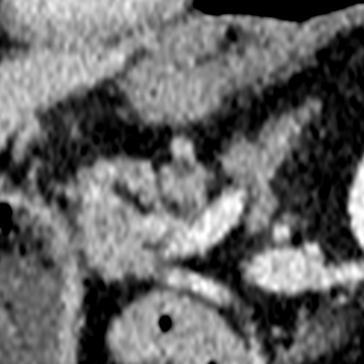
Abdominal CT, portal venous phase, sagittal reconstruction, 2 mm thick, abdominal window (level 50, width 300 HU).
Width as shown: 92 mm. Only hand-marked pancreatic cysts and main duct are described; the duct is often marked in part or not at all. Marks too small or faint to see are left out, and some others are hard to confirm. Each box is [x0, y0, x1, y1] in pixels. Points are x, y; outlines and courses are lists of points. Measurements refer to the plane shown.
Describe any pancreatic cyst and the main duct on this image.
A cystic lesion is seen in the pancreas; it measures about 4 mm here. The main duct crosses this plane, about 2 mm wide. Cyst: (180, 216). Main duct: (98, 224).